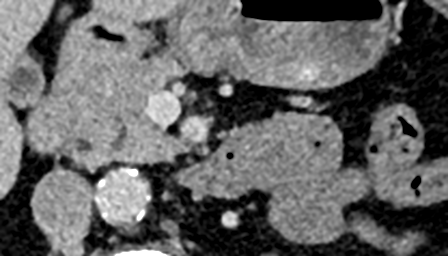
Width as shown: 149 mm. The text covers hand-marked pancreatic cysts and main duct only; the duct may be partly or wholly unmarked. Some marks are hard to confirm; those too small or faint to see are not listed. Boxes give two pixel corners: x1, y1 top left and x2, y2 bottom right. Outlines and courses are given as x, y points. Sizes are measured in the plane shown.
Portal venous phase CT of the upper abdomen, axial image, soft-tissue window.
No pancreatic cyst is seen on this slice. A 12 mm stretch of the main pancreatic duct lies in the plane, about 4 mm wide. Course of the main duct: 116,146 120,121.